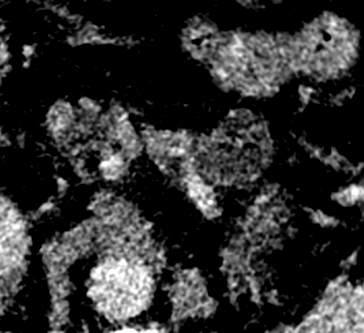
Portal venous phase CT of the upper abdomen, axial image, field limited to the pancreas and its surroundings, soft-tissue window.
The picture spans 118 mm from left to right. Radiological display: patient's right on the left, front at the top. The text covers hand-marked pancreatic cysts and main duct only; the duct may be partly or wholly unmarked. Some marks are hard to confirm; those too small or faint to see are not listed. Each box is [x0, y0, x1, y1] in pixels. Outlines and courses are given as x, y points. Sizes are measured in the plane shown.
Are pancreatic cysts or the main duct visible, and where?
Three cystic areas are seen in the pancreas on this slice. They are listed from left to right on the picture. The first measures about 21 by 16 mm. The second is about 10 by 5 mm. The third is about 27 x 21 mm. The second and third are parts of one lesion that join on other planes. The attenuation of the first is about 15 HU. The attenuation of the third is about 5 HU. First area at [57, 109, 119, 158]. Position of the second area: [164, 159, 183, 189]. Third area at [193, 116, 270, 186].